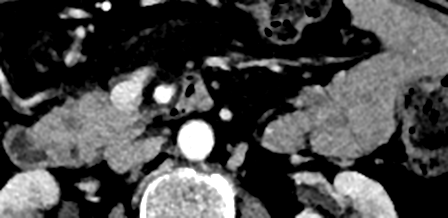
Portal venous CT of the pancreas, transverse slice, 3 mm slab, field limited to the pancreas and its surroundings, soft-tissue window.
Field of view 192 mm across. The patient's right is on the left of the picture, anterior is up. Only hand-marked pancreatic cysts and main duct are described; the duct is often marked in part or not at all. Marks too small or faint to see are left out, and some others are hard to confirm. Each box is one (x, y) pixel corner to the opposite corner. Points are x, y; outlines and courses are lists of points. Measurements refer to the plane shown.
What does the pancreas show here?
Pancreatic cyst, about 11 by 6 mm in this plane. It measures about 50 HU. It lies about 11 mm from the main duct. The main duct crosses this plane, about 2 mm in diameter. Cyst: (60, 115) to (81, 130). Position of the main duct: (101, 148).